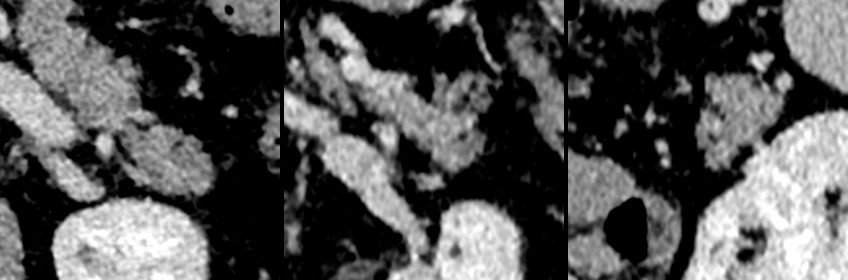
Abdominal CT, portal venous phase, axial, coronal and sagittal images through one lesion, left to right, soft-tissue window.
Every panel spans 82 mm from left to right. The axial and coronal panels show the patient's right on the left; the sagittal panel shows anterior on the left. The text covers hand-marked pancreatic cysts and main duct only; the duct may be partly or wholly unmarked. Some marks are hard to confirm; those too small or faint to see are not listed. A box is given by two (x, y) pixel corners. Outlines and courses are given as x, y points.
All three panels show a cystic lesion in the pancreas. On these planes it measures about 4 mm transverse, 3 mm anteroposterior and 4 mm craniocaudal. Cyst on the axial panel at (177, 144). Cyst on the coronal panel: (462, 136). Cyst on the sagittal panel: (712, 138).